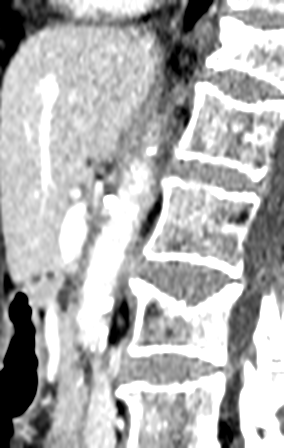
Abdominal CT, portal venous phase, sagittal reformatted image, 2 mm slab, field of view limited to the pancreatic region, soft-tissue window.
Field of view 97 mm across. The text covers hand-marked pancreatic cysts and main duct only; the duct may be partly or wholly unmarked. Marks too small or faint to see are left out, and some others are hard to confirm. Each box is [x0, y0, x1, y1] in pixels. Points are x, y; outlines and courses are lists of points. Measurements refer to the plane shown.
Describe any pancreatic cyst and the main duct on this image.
Pancreatic cyst, about 14 by 5 mm in this plane. The distance from it to the main pancreatic duct is about 3 mm. The main duct crosses this plane, about 2 mm in caliber. Cyst at [57, 274, 74, 314]. Main duct: (50, 275).